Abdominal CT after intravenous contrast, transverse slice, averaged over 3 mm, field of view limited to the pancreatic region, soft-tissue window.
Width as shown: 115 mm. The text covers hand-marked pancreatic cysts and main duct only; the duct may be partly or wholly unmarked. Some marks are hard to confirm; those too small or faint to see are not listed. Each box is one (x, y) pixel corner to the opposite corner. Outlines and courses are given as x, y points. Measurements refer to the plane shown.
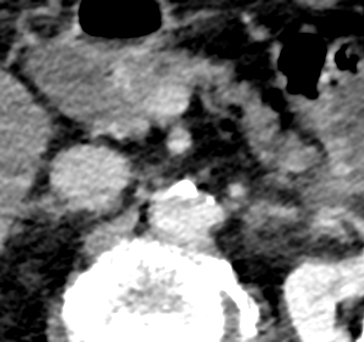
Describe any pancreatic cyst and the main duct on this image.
A cystic lesion is seen in the pancreas; it measures about 5 mm here. Position of the cyst: (155, 62) to (171, 74).